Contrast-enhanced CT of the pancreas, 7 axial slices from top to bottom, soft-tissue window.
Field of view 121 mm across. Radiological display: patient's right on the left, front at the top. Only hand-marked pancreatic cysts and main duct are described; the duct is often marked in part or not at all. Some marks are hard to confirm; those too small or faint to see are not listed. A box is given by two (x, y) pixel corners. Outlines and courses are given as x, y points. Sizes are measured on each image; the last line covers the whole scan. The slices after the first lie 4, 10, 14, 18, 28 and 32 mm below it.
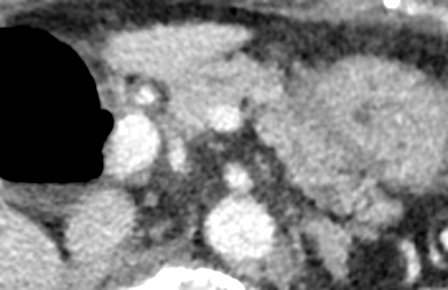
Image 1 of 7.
There is a pancreatic cyst, measuring about 8 by 5 mm on this slice. The main pancreatic duct runs in this plane for about 7 mm, about 2 mm wide. Cyst at (313, 186)-(337, 210). The main duct runs through (213, 81) (225, 81).
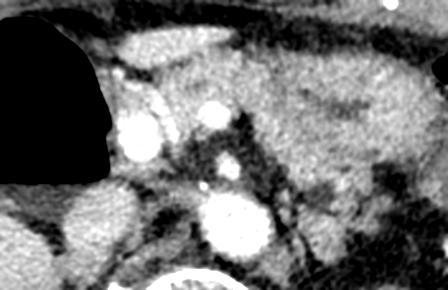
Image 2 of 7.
Pancreatic cyst, about 9 x 8 mm in this plane. The main duct crosses this plane, about 2 mm in diameter. Cyst: (305, 179)-(337, 207). Main duct: (197, 85).
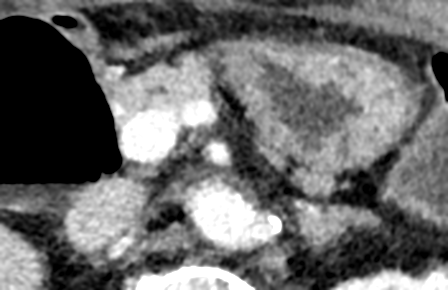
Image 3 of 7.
The main duct crosses this plane, about 2 mm in diameter. Position of the main duct: (160, 89).
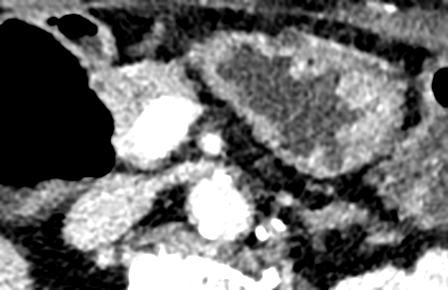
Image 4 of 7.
This slice does not pass through a cyst. The main duct crosses this plane, about 2 mm wide. Main duct at (136, 95).
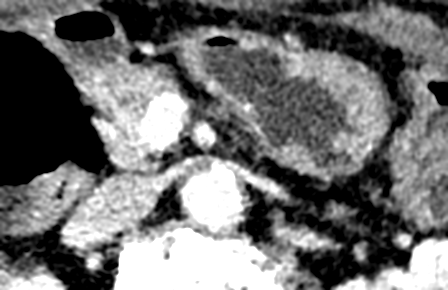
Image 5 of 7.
No pancreatic cyst is seen on this slice. The main pancreatic duct is cut across, about 2 mm in diameter. Main duct at (121, 101).
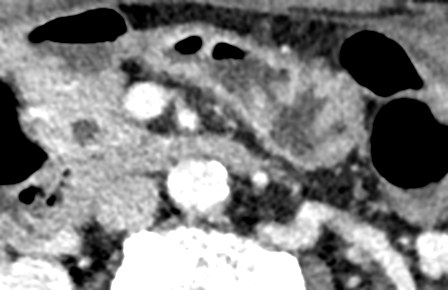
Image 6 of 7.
There is a pancreatic cyst, measuring about 9 x 8 mm on this slice. Cyst: (70, 118)-(99, 146).
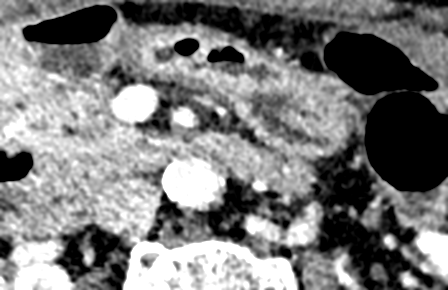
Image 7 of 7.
This slice shows a cyst in the pancreas, about 9 x 4 mm. Cyst at (63, 125)-(93, 139).
IMPRESSION: Two cystic lesions of the pancreas, the largest 13 mm. Main pancreatic duct up to about 2 mm.